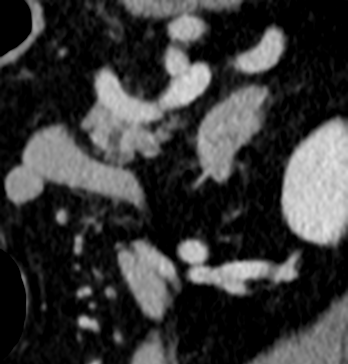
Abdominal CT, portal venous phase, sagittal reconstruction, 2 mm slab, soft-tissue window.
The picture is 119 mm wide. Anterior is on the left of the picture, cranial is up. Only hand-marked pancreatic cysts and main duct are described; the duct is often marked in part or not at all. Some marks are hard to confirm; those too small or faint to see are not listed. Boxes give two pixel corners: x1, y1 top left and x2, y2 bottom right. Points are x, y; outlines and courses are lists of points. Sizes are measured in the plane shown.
There is a pancreatic cystic lesion, measuring about 10 x 5 mm on this plane. Cyst: x1=107 y1=130 x2=121 y2=157.